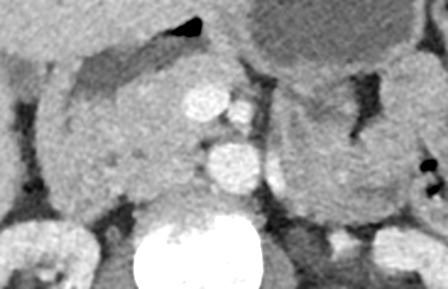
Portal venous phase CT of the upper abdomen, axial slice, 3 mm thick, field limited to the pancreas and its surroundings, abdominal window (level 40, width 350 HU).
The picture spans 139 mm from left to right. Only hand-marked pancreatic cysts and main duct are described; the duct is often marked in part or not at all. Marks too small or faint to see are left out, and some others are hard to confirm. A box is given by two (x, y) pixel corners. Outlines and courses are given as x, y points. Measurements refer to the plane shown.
Description: No pancreatic cyst is seen on this slice. The main pancreatic duct is cut across, about 3 mm wide. Main duct: (137, 154).
Impression: Main pancreatic duct up to about 3 mm in this view.